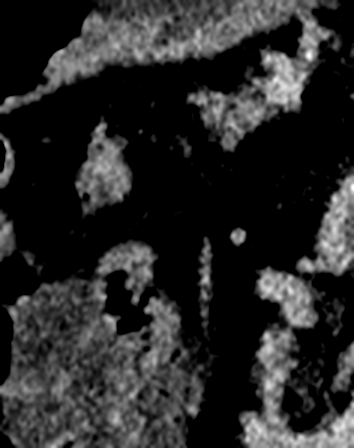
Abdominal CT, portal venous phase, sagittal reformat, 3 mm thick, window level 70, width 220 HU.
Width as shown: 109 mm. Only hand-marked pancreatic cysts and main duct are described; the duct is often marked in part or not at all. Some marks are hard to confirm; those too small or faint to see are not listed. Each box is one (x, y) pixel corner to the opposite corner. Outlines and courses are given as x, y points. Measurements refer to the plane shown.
Findings: There is a pancreatic cystic lesion, measuring about 5 mm on this plane. Cyst: (240, 83) to (255, 92).
Summary: Pancreatic cystic lesion.